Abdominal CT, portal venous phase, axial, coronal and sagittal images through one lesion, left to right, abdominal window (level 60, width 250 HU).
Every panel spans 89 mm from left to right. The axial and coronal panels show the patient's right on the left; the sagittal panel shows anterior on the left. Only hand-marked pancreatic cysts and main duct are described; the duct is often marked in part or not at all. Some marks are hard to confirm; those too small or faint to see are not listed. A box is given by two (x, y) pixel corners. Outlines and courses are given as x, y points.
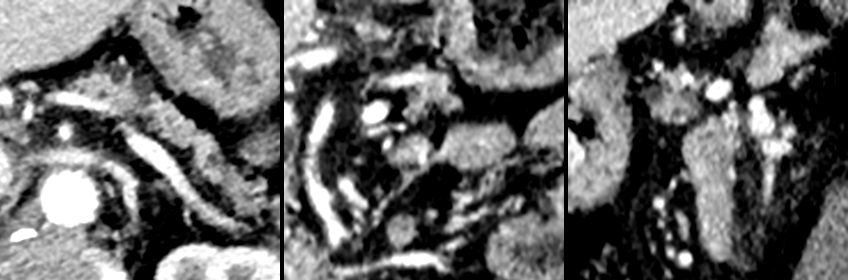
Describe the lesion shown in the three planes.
All three panels show a cystic lesion in the pancreas. Here it spans about 3 mm from side to side, 3 mm from front to back and 3 mm from top to bottom. Three further cystic lesions are also in view. Cyst on the axial panel at (150, 117). Cyst on the coronal panel: (412, 90). Position of the cyst on the sagittal panel: (684, 91).